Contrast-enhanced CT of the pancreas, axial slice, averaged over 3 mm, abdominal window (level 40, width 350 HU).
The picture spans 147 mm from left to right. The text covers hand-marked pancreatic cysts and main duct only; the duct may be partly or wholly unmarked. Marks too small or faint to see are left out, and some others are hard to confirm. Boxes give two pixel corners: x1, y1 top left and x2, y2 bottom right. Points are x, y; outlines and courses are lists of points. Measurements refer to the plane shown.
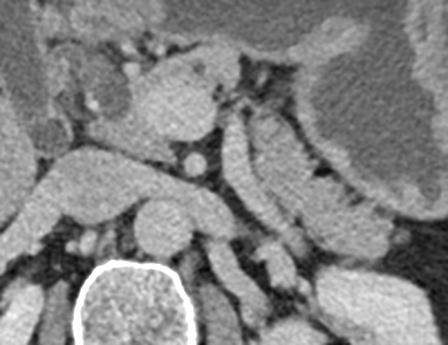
- Cysts: No pancreatic cyst is seen on this slice.
- Main duct: The main pancreatic duct is cut across, about 4 mm in caliber.
- Position: Main duct at (198, 67).
- Impression: Main pancreatic duct up to about 4 mm in this view.